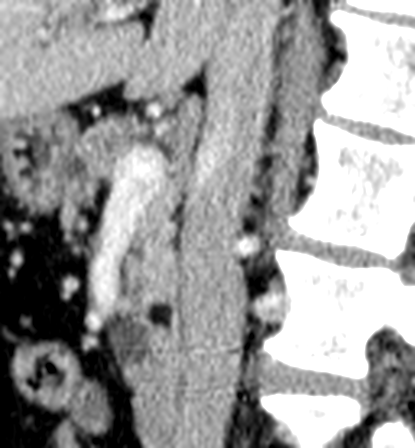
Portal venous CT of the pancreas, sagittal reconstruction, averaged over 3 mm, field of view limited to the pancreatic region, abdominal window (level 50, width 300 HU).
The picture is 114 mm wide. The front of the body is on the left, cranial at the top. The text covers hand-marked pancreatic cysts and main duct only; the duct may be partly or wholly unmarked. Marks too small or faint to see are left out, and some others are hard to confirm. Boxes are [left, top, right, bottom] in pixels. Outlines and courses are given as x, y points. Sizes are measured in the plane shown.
On this image: Two pancreatic cysts are seen on this plane. From left to right on the picture: The first is about 6 x 4 mm. The second measures about 15 x 12 mm. The distance from the first to the main pancreatic duct is about 6 mm. The attenuation of the second is about 10 HU. The main pancreatic duct is cut across, about 3 mm in diameter. First cyst: [68, 156, 86, 175]. Outline of the second cyst: 124,316 129,316 143,324 151,336 144,358 131,368 125,367 117,361 116,351 110,343 110,334 114,326. Main duct at (108, 146).
Impression: Two cystic lesions of the pancreas on this image. Main duct up to about 3 mm wide where seen.